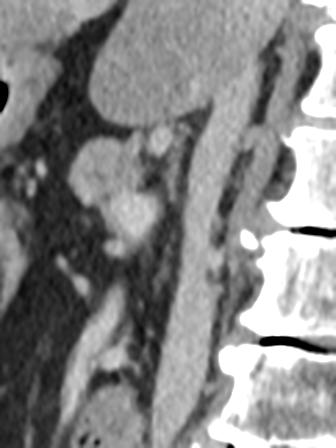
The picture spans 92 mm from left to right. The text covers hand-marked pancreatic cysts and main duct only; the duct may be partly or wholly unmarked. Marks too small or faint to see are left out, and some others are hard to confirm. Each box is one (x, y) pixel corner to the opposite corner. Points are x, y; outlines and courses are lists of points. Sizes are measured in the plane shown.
Abdominal CT, portal venous phase, sagittal reformatted image, 2 mm slab, field of view limited to the pancreatic region, abdominal window (level 40, width 350 HU).
On this image: This plane does not pass through a cyst. The main pancreatic duct is cut across, about 2 mm in caliber. Position of the main duct: (97, 174).
Conclusion: Main duct up to about 2 mm wide where seen.